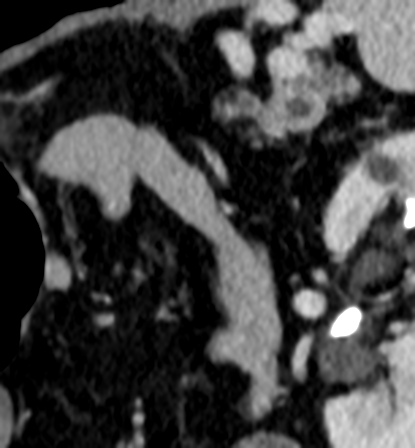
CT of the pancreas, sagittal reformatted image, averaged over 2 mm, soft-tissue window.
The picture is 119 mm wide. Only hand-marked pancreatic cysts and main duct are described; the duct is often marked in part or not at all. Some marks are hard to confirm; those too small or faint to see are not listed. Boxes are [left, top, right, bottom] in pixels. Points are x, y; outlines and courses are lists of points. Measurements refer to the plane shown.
Findings: There is a pancreatic cyst, measuring about 7 x 5 mm on this plane. Cyst: [286, 104, 309, 119].
IMPRESSION: Pancreatic cyst, up to 7 mm.